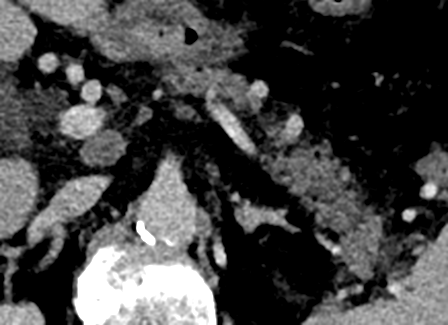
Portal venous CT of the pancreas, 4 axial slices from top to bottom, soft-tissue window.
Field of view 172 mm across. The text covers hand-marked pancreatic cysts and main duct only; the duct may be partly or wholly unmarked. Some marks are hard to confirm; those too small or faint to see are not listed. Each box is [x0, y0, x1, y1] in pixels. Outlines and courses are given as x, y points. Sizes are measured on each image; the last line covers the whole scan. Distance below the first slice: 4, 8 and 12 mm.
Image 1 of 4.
There is a pancreatic cyst, measuring about 6 by 5 mm on this slice. Cyst: [376, 261, 390, 273].
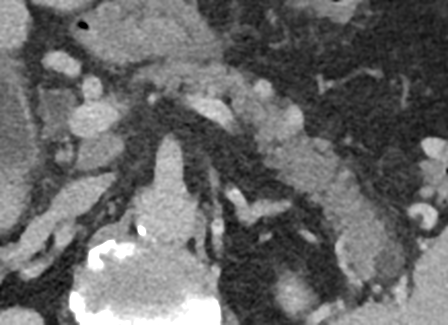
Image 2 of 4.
A cyst is seen in the pancreas; it measures about 11 x 10 mm here. Its attenuation is about 5 HU; the surrounding tissue measures about 25 HU. Position of the cyst: [373, 251, 397, 279].
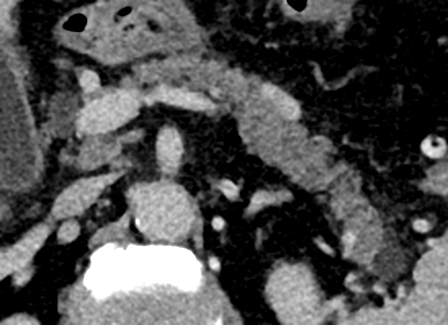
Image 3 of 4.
This slice shows a cyst in the pancreas, about 14 by 12 mm. Its attenuation is about 5 HU. Cyst: [373, 248, 405, 278].
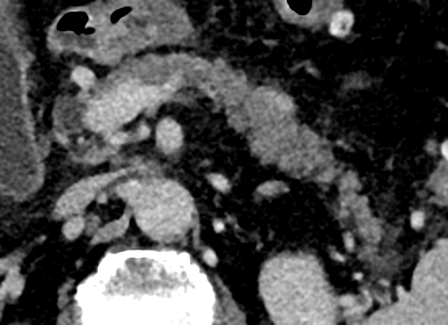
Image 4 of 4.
There is a pancreatic cyst, measuring about 12 x 9 mm on this slice. Position of the cyst: [370, 252, 400, 275].
Impression: Pancreatic cyst, up to 18 mm.